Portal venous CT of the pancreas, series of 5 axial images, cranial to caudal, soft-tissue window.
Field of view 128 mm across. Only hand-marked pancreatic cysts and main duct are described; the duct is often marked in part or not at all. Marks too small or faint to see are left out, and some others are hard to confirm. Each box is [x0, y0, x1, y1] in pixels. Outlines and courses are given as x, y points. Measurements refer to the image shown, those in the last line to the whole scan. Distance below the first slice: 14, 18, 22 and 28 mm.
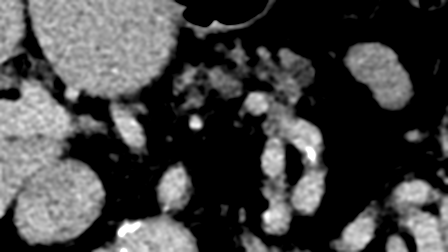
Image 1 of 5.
A cyst is seen in the pancreas; it measures about 7 x 6 mm here. Cyst at [288, 61, 312, 82].
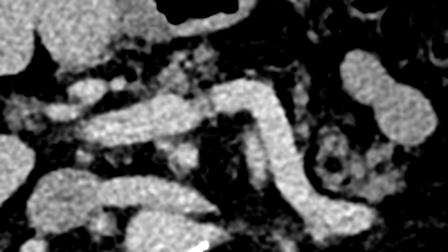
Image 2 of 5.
Pancreatic cyst, about 6 by 3 mm in this plane. Cyst: [135, 88, 154, 100].
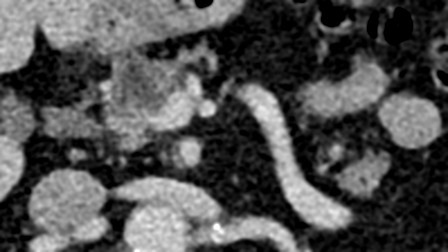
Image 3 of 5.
A cyst is seen in the pancreas; it measures about 17 by 9 mm here. Cyst at [120, 59, 166, 113].
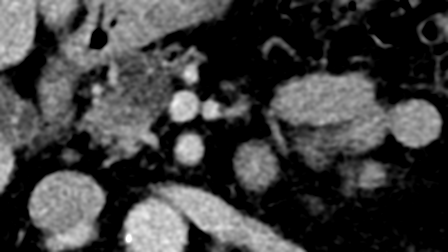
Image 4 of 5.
This slice shows a cyst in the pancreas, about 20 x 14 mm. Cyst at [116, 54, 172, 115].
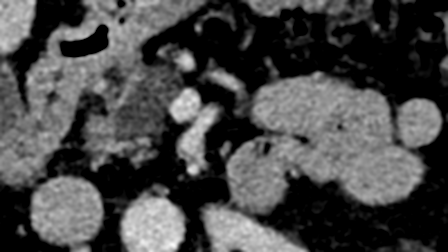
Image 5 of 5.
There is a pancreatic cyst, measuring about 25 x 14 mm on this slice. It measures about 5 HU. Cyst at [113, 65, 180, 139].
Impression: Two cystic lesions of the pancreas, the largest 28 mm.